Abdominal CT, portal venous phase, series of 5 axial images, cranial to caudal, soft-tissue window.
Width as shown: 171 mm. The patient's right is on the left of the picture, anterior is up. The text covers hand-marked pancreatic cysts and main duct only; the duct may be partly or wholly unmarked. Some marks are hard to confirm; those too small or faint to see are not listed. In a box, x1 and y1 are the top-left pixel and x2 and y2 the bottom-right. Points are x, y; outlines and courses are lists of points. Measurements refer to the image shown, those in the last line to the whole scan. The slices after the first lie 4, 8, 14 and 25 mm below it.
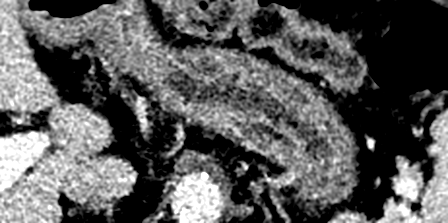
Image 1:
This slice shows a cyst in the pancreas, about 12 by 6 mm. Its attenuation is about 0 HU. Cyst: x1=83 y1=75 x2=104 y2=105.
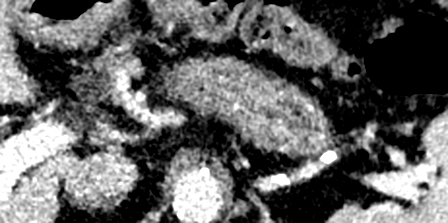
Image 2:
Pancreatic cyst, about 15 by 12 mm in this plane. Its attenuation is about 5 HU. Position of the cyst: x1=70 y1=69 x2=108 y2=100.
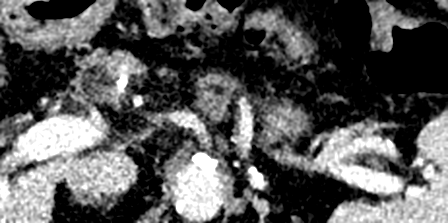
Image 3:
This slice shows a cyst in the pancreas, about 14 by 12 mm. Cyst: x1=81 y1=64 x2=115 y2=98.
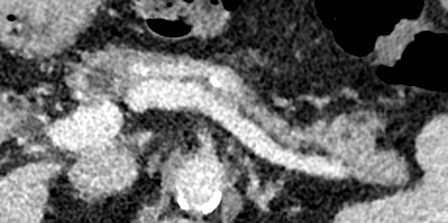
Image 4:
This slice shows two cysts in the pancreas. From left to right on the picture: The first is about 12 x 10 mm. The second is about 5 mm. The attenuation of the first is about 20 HU; the surrounding tissue measures about 85 HU. Position of the first cyst: x1=85 y1=65 x2=115 y2=93. Position of the second cyst: (346, 136).
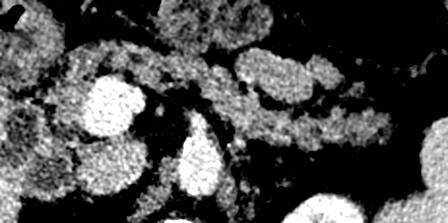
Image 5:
Pancreatic cyst, about 5 mm in this plane. Cyst at (315, 131).
Conclusion: Three pancreatic cysts; the largest measures up to 22 mm.